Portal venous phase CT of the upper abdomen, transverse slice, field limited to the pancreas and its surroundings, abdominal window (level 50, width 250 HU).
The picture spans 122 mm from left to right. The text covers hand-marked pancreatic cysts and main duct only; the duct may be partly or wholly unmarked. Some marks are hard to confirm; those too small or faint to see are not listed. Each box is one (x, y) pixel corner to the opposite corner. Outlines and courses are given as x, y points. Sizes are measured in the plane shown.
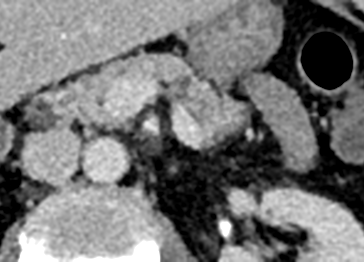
On this image: A cyst is seen in the pancreas; it measures about 4 mm here. The main pancreatic duct is cut across, about 2 mm in diameter. Cyst at (183, 82). Position of the main duct: (123, 71).
Conclusion: Pancreatic cyst. Main pancreatic duct up to about 2 mm in this view.